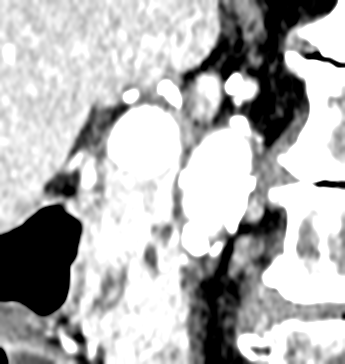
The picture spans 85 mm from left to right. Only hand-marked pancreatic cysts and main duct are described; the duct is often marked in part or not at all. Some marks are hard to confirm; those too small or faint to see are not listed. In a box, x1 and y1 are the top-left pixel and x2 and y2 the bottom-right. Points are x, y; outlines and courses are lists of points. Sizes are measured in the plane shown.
CT of the pancreas, sagittal reformat, 2 mm thick, field of view limited to the pancreatic region, abdominal window (level 70, width 220 HU).
On this image: There are two pancreatic cysts in view. From left to right on the picture: The first measures about 11 by 7 mm. The second is about 5 mm. The first measures about 105 HU. First cyst: x1=93 y1=274 x2=124 y2=311. Position of the second cyst: (164, 232).
Conclusion: Two cystic lesions of the pancreas on this image.